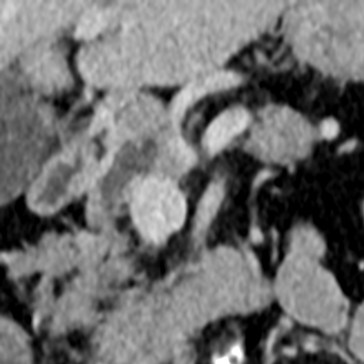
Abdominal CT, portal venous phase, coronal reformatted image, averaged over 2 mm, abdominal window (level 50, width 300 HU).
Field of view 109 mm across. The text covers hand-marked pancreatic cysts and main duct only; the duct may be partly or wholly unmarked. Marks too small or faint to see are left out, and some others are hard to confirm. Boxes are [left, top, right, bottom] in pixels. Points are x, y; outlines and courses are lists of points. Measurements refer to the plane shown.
Findings: A cystic lesion is seen in the pancreas; it measures about 2.2 x 1.0 cm here. Its attenuation is about 15 HU; the surrounding tissue measures about 80 HU. Outline of the cyst: 147,138 150,138 153,141 156,150 156,155 152,163 135,172 125,183 121,193 109,194 102,191 100,188 101,180 112,165 116,155 126,143 132,143 139,147.
Impression: Pancreatic cystic lesion, up to 22 mm.